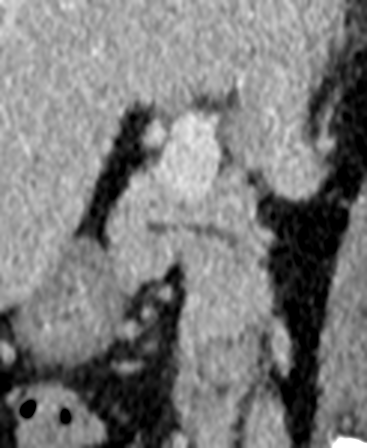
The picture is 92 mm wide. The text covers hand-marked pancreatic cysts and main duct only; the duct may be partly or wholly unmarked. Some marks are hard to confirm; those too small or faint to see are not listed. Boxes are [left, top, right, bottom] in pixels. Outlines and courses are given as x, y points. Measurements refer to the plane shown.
Abdominal CT, portal venous phase, sagittal reconstruction, window level 50, width 300 HU.
This plane does not pass through a cyst. The main duct is cut in two separate segments on this plane, about 3 mm wide. First duct segment at (157, 228). Course of the second duct segment: 198,230 231,241.